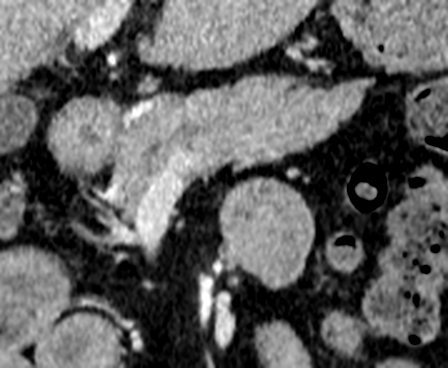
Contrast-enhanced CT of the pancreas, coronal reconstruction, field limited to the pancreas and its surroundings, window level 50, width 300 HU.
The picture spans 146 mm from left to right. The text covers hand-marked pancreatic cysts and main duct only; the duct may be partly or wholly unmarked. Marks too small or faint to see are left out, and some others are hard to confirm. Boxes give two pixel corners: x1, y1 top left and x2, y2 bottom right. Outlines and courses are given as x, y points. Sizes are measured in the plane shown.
No pancreatic cyst is seen on this plane. The main pancreatic duct meets this plane in two places, about 3 mm in diameter. First duct segment: (154, 148). Second duct segment: (188, 132).